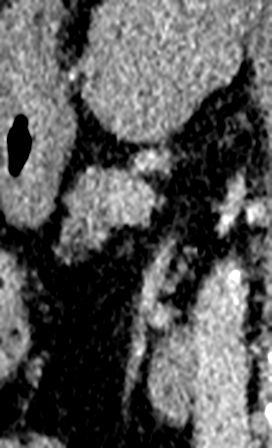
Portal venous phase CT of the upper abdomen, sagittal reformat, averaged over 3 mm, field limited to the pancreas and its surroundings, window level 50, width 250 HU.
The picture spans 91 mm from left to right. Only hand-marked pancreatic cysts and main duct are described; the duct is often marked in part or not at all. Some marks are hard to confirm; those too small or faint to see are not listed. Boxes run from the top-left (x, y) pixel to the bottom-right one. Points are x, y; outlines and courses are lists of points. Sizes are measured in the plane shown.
Findings: Pancreatic cystic lesion, about 12 by 8 mm in this plane. The edge of the cyst runs through 75,230 82,230 85,234 80,240 85,251 73,259 66,260 61,255 58,246 59,243 67,241 70,234.
IMPRESSION: Cystic lesion in the pancreas.